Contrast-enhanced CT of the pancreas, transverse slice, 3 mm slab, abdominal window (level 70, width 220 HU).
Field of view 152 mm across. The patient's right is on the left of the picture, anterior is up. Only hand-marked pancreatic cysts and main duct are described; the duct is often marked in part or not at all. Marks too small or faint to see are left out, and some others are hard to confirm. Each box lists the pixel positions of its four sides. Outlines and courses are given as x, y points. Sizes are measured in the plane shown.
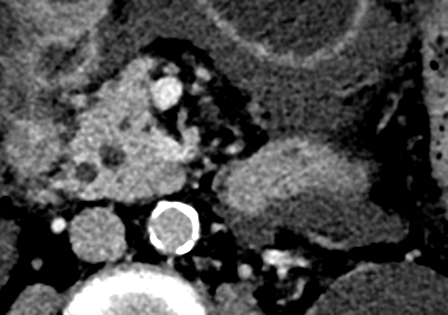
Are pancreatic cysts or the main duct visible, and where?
There is a pancreatic cyst, measuring about 10 by 9 mm on this slice. Its attenuation is about 10 HU; the surrounding tissue measures about 95 HU. The distance from it to the main pancreatic duct is about 6 mm. The main pancreatic duct is cut across, about 4 mm in diameter. Position of the cyst: left=99, top=145, right=125, bottom=168. Main duct: (125, 123).